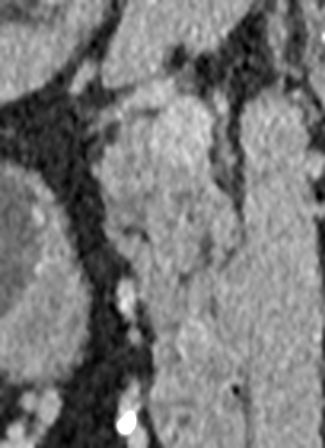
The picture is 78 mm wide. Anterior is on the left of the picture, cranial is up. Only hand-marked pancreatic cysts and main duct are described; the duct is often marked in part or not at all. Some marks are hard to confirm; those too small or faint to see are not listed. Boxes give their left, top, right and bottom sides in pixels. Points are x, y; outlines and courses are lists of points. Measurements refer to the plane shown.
CT of the pancreas, sagittal reformatted image, field limited to the pancreas and its surroundings, soft-tissue window.
{"cysts": "No pancreatic cyst is seen on this plane.", "main duct": "The main duct crosses this plane, about 2 mm wide.", "position": "Main duct at (207, 262).", "impression": "Main duct up to about 2 mm wide where seen."}